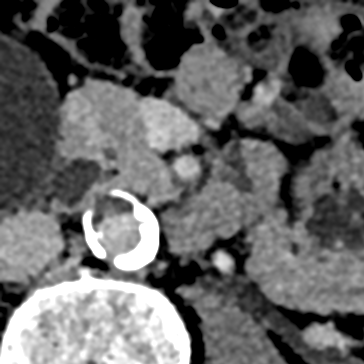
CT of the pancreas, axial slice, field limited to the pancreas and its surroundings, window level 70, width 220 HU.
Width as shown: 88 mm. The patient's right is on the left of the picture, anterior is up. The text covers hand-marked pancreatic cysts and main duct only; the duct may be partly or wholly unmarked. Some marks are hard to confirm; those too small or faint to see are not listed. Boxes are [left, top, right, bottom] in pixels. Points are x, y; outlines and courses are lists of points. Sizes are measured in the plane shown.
A cystic lesion is seen in the pancreas; it measures about 4 mm here. The main pancreatic duct meets this plane in two places, about 3 mm in diameter. Cyst at (109, 153). Position of the first duct segment: (113, 172). Position of the second duct segment: (358, 290).